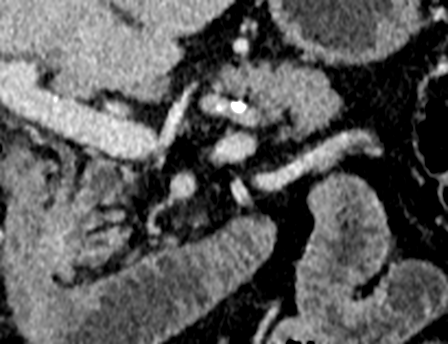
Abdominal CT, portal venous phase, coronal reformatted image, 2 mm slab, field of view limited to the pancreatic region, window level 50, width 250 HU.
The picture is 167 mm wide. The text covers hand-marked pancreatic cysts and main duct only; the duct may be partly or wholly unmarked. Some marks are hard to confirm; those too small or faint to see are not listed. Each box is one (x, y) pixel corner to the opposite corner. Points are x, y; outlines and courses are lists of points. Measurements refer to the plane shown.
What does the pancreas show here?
A cyst is seen in the pancreas; it measures about 11 x 9 mm here. It measures about 15 HU. The edge of the cyst runs through 101,169 106,169 114,173 114,188 103,196 92,192 89,186 92,174.